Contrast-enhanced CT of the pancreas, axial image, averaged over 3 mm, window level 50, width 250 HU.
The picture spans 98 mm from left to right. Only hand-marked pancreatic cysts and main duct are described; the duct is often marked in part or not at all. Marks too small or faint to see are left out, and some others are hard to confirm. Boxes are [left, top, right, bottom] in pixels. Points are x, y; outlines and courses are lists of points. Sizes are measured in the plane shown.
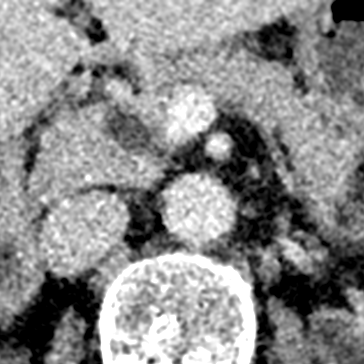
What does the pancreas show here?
This slice shows a cyst in the pancreas, about 1.5 x 1.0 cm. Its attenuation is about 15 HU. The edge of the cyst runs through 116,105 127,111 137,113 140,120 147,127 151,135 151,144 147,149 141,151 125,149 106,133 104,130 105,114 109,108.